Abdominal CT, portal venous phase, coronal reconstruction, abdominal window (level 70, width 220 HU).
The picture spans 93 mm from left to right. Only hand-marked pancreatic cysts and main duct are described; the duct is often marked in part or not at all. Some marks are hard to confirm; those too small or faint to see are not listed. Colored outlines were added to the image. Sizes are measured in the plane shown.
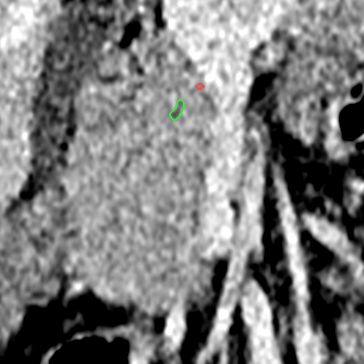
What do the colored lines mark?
The green outline marks a pancreatic cyst. A cystic lesion is seen in the pancreas; it measures about 5 mm here.